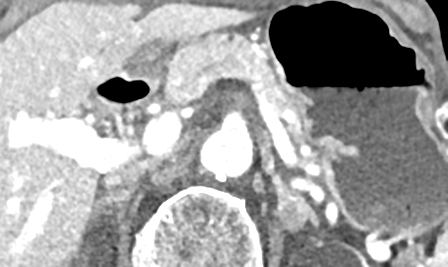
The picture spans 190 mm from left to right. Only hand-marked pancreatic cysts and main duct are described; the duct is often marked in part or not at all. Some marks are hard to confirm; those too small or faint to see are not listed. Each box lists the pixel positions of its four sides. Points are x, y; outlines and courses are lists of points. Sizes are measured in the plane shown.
Portal venous CT of the pancreas, transverse slice, abdominal window (level 40, width 350 HU).
The main pancreatic duct is cut across, about 3 mm in caliber. Position of the main duct: (205, 69).